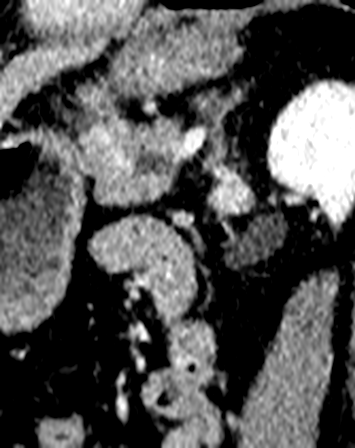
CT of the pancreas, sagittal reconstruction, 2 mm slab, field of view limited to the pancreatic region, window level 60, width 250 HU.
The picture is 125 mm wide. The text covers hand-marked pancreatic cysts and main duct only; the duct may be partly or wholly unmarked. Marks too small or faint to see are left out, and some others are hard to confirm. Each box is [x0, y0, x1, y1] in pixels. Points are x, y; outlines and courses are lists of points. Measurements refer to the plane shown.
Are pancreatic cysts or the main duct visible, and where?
Pancreatic cyst, about 11 by 8 mm in this plane. Its attenuation is about 20 HU; the surrounding tissue measures about 90 HU. Position of the cyst: [135, 150, 159, 175].